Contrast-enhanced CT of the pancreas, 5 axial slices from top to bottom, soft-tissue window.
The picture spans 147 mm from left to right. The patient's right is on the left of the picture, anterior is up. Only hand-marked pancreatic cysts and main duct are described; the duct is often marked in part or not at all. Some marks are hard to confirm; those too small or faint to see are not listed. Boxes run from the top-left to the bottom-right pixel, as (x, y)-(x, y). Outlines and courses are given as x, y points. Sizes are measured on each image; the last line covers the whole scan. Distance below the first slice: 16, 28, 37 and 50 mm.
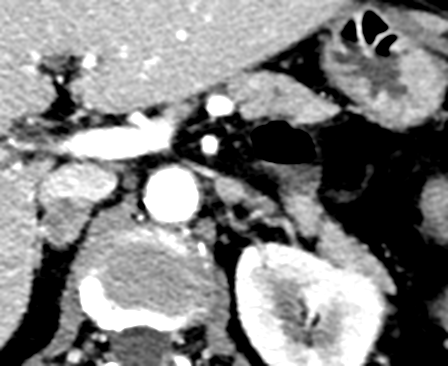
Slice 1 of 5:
This slice does not pass through a cyst. The main pancreatic duct is cut across, about 2 mm in caliber. Main duct: (277, 92).
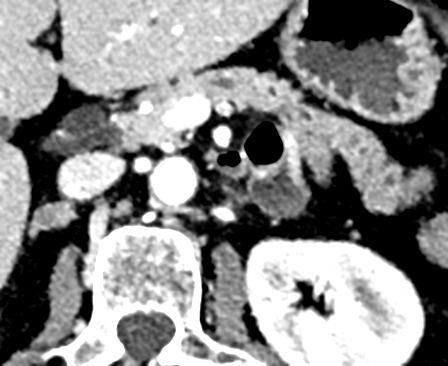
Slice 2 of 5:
A cystic lesion is seen in the pancreas; it measures about 3 mm here. The main duct can be followed for about 7 mm on this slice, about 2 mm in caliber. Position of the cyst: (272, 92). Course of the main duct: (218, 82) (228, 83).
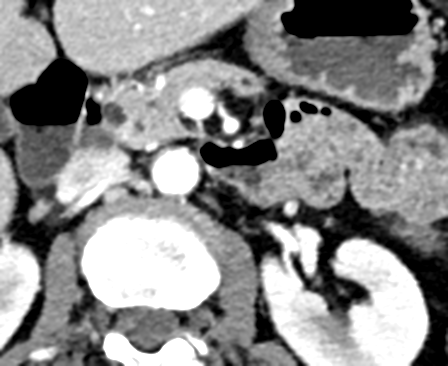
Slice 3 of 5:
This slice does not pass through a cyst. The main pancreatic duct meets this plane in two places, about 3 mm in diameter. First duct segment: (138, 125). Position of the second duct segment: (151, 104).
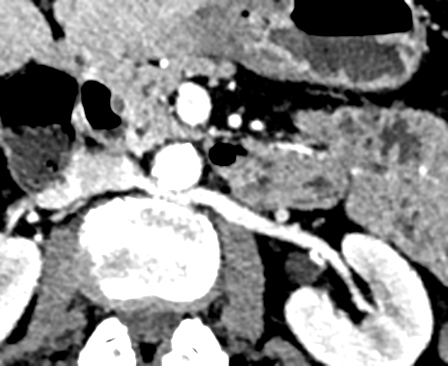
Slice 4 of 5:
Pancreatic cystic lesion, about 6 x 2 mm in this plane. The main pancreatic duct is cut across, about 3 mm in caliber. Cyst: (143, 82)-(153, 96). Main duct at (139, 131).
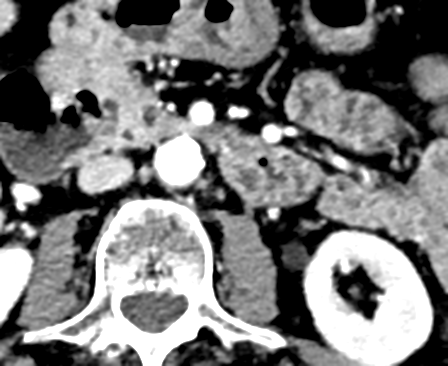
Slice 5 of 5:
Pancreatic cystic lesion, about 7 by 4 mm in this plane. Cyst: (143, 105)-(154, 124).
IMPRESSION: Three cystic lesions of the pancreas, the largest 16 mm. Main pancreatic duct up to about 3 mm.